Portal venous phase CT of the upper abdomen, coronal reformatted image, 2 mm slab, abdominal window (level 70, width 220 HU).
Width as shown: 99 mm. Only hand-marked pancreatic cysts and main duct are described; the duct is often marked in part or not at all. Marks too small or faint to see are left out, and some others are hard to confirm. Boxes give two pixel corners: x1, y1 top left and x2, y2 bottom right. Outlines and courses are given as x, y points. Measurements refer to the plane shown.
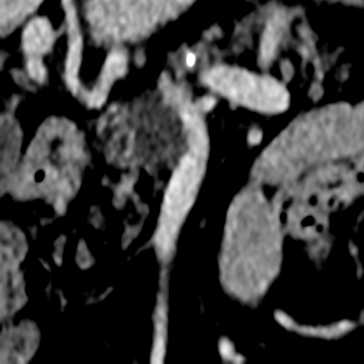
This plane shows a cyst in the pancreas, about 20 x 15 mm. Its attenuation is about 10 HU. Cyst at x1=130 y1=91 x2=187 y2=161.